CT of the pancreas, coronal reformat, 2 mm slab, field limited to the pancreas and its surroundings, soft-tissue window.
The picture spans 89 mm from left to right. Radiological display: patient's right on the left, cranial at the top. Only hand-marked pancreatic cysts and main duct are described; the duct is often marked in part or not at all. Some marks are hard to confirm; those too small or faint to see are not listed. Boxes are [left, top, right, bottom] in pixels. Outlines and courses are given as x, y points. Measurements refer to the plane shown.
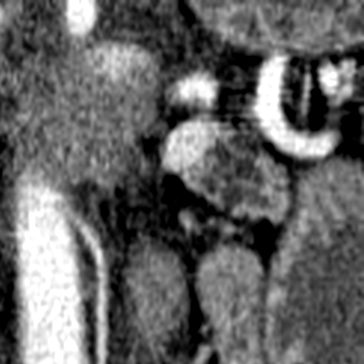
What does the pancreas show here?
Pancreatic cystic lesion, about 2.0 x 1.5 cm in this plane. It measures about 20 HU, against about 65 HU in the tissue around it. Position of the cyst: [200, 132, 268, 207].